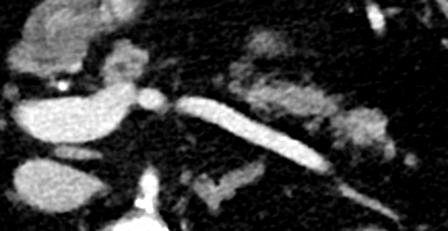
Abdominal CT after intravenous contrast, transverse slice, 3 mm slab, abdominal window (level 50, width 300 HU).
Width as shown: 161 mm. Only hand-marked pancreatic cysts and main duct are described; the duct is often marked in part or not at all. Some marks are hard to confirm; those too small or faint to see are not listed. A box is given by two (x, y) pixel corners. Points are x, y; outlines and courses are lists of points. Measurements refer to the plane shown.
- Cysts: This slice does not pass through a cyst.
- Main duct: The main duct crosses this plane, about 3 mm wide.
- Position: Main duct: (120, 66).
- Impression: Main duct up to about 3 mm wide where seen.